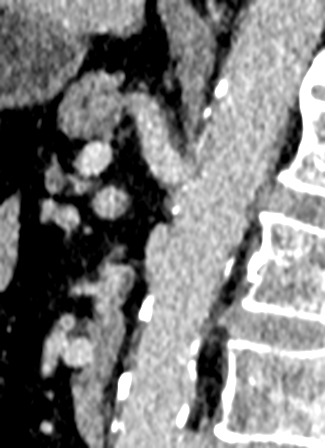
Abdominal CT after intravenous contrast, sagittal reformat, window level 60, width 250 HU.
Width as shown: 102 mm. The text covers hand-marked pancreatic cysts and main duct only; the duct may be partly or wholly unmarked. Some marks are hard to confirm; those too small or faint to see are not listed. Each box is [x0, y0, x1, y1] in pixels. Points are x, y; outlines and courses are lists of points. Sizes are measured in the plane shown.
FINDINGS: No pancreatic cyst is seen on this plane. The main pancreatic duct is cut across, about 4 mm in diameter. Main duct: (85, 105).
Conclusion: Main duct up to about 4 mm wide where seen.